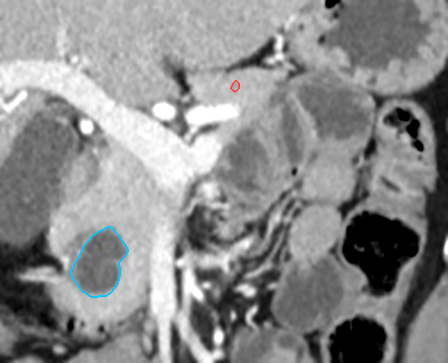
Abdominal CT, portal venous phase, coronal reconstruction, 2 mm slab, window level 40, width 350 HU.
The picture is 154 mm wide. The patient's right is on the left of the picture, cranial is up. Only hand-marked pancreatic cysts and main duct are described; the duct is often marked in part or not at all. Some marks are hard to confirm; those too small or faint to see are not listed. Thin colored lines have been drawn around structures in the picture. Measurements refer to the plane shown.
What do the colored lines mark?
The blue outline marks a pancreatic cyst. The red outline marks the main pancreatic duct. Pancreatic cystic lesion, about 2.4 x 1.6 cm in this plane. Its attenuation is about 20 HU. The main pancreatic duct is cut across, about 2 mm wide.